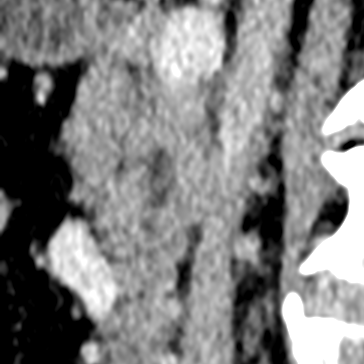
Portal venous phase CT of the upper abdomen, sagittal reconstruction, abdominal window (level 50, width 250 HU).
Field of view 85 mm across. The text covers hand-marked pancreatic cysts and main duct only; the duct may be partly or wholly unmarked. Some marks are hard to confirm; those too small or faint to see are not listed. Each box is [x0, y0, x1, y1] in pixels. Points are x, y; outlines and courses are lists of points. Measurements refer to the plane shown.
Pancreatic cyst, about 5 mm in this plane. The distance from it to the main pancreatic duct is about 7 mm. The main pancreatic duct meets this plane in two places, 3 to 6 mm in diameter. Cyst: [115, 157, 125, 177]. First duct segment: (133, 71). Position of the second duct segment: (161, 189).